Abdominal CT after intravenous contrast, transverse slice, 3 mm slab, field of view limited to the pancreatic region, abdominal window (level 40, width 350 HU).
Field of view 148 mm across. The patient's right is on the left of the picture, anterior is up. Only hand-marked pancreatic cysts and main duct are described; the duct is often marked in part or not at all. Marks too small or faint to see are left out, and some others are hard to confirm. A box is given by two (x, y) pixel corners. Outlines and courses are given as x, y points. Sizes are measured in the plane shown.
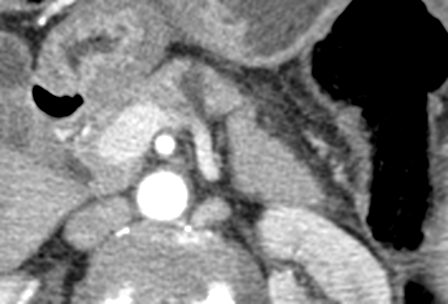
There is a pancreatic cyst, measuring about 16 by 9 mm on this slice. It measures about 20 HU. The main duct crosses this plane, about 2 mm wide. Cyst: (177, 69)-(203, 114). Main duct at (126, 103).